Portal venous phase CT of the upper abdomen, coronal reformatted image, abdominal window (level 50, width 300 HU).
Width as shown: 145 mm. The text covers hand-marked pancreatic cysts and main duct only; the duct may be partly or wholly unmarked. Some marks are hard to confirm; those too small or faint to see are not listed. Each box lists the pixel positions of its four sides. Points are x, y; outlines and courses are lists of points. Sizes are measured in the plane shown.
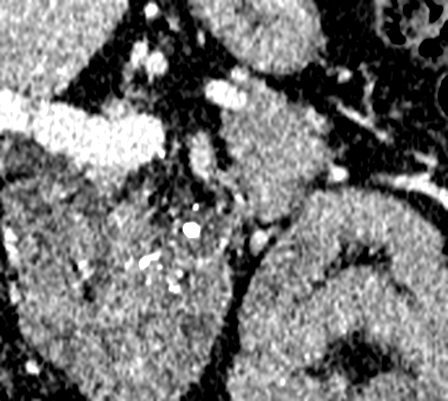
Findings: The main duct crosses this plane, about 2 mm in diameter. Main duct: (274, 133).
Impression: Main pancreatic duct up to about 2 mm in this view.